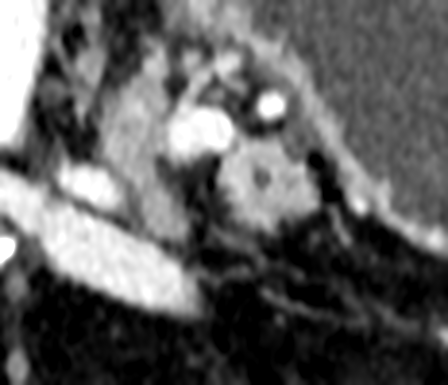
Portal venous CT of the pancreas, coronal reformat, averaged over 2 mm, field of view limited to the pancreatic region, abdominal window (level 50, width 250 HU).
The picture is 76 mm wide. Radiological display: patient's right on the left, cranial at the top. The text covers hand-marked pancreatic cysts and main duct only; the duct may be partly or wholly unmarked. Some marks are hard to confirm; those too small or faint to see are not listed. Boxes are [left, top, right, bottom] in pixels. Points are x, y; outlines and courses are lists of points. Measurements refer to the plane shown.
This plane does not pass through a cyst. The main pancreatic duct is cut across, about 4 mm in diameter. Main duct: (262, 178).